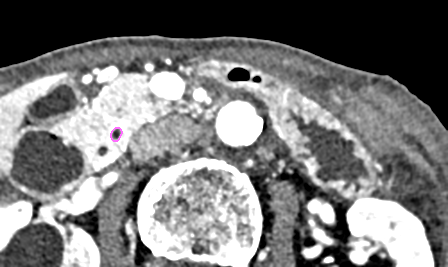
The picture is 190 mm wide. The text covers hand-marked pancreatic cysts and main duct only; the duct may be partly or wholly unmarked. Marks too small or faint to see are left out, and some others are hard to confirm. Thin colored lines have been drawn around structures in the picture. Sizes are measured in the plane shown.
Contrast-enhanced CT of the pancreas, axial slice, field of view limited to the pancreatic region, soft-tissue window.
- Outlines: The pink outline marks the main pancreatic duct.
- Cysts: No pancreatic cyst is seen on this slice.
- Main duct: The main duct crosses this plane, about 3 mm in caliber.
- Impression: Main pancreatic duct up to about 3 mm in this view.